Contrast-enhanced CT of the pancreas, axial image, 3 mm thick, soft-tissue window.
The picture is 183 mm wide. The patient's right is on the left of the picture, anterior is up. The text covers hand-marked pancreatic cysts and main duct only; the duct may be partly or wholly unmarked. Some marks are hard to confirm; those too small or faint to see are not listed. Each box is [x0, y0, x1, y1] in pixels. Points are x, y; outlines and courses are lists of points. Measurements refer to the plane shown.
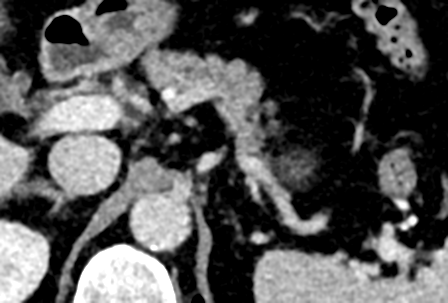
Description: No pancreatic cyst is seen on this slice. The main duct is cut in three separate segments on this slice, about 3 mm in diameter. Position of the first duct segment: (189, 69). Position of the second duct segment: (205, 71). Third duct segment at (230, 83).
Summary: Main pancreatic duct up to about 3 mm in this view.